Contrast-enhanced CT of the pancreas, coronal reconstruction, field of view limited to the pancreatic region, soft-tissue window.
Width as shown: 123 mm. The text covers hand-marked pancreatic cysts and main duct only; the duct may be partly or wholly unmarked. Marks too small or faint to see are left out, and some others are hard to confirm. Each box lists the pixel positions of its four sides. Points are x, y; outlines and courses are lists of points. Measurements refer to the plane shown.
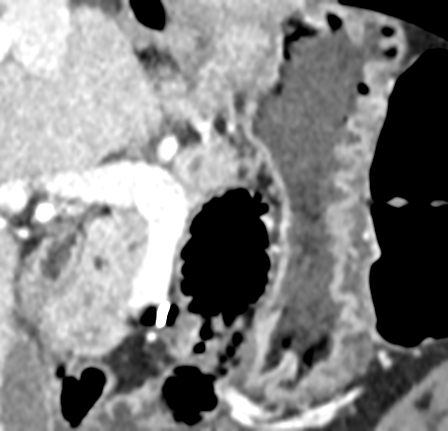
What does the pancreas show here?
There is a pancreatic cyst, measuring about 5 mm on this plane. The main duct is cut in two separate segments on this plane, about 2 mm wide. Cyst at (98, 264). First duct segment at (132, 248). Position of the second duct segment: (195, 164).